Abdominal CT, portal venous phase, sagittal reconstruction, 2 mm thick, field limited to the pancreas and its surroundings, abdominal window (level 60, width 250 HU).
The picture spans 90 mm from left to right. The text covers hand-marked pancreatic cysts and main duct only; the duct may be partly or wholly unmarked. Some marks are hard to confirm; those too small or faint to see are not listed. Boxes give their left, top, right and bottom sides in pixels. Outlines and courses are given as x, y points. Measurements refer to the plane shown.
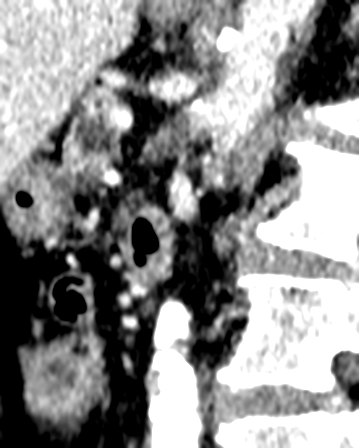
Findings: There is a pancreatic cyst, measuring about 23 by 10 mm on this plane. It measures about 30 HU. Outline of the cyst: (98, 101) (101, 104) (107, 125) (114, 134) (114, 144) (111, 150) (96, 157) (98, 165) (96, 173) (102, 180) (103, 185) (83, 190) (76, 185) (76, 181) (86, 173) (88, 158) (82, 153) (76, 141) (76, 131) (82, 117) (96, 111).
Impression: 23 mm cyst in the pancreas.